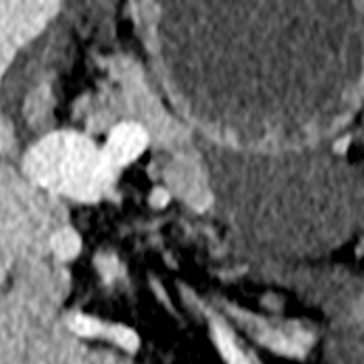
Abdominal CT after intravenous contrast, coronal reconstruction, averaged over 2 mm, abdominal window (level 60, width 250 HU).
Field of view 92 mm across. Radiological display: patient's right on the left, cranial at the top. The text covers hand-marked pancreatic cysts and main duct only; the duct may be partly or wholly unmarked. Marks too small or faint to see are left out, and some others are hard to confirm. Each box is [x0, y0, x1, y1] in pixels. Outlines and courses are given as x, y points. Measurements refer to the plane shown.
A cystic lesion is seen in the pancreas; it measures about 5 mm here. The main duct crosses this plane, about 3 mm in diameter. Cyst at [155, 150, 170, 169]. Position of the main duct: (5, 289).